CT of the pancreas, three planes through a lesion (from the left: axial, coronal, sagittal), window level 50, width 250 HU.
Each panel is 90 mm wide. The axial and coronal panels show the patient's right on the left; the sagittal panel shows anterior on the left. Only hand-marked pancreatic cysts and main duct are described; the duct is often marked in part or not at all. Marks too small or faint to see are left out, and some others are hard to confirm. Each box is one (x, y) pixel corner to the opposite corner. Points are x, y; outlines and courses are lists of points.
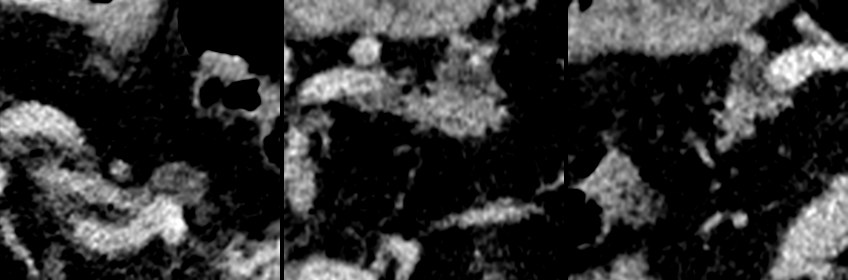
FINDINGS: All three panels show a cystic lesion in the pancreas. Dimensions on these planes: 19 (transverse) x 13 (AP) x 15 (craniocaudal) mm. Its volume is about 1.5 mL. Its attenuation is about 0 HU. Cyst on the axial panel at (152, 163) to (199, 196). Position of the cyst on the coronal panel: (435, 54) to (493, 99). Cyst on the sagittal panel: (731, 54) to (770, 97).
Summary: 19 mm cystic lesion in the pancreas.